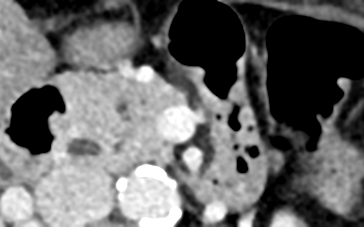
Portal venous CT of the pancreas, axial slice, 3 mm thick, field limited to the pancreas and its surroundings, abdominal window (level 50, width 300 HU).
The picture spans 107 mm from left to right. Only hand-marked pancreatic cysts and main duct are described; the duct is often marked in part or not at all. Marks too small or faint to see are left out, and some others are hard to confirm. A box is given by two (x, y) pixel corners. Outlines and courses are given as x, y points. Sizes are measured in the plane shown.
- Cysts: A cyst is seen in the pancreas; it measures about 4 mm here.
- Measurements: It lies about 8 mm from the main duct.
- Main duct: The main pancreatic duct is cut across, about 3 mm in diameter.
- Position: Cyst: (121, 106). Main duct at (117, 147).
- Impression: Pancreatic cyst. Main pancreatic duct up to about 3 mm in this view.